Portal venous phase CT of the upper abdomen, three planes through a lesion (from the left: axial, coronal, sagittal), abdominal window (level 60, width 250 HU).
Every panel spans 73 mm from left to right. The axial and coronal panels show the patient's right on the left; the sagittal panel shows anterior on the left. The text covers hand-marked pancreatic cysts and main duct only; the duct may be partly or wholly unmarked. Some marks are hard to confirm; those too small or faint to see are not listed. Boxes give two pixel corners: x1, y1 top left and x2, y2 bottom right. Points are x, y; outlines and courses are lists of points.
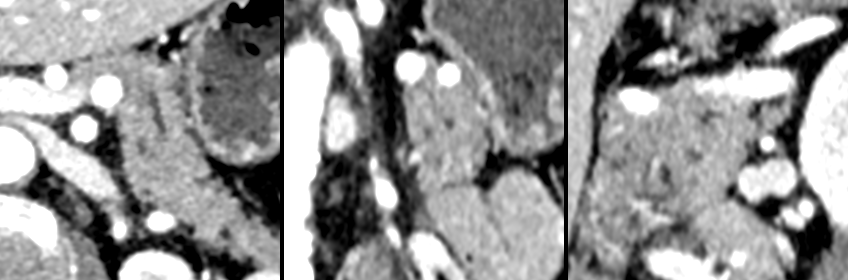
Findings: The three planes cross in a pancreatic cyst. Dimensions on these planes: 3 (transverse) x 4 (AP) x 3 (craniocaudal) mm. The main pancreatic duct is visible on the axial, coronal and sagittal panels, about 3 mm wide. The lesion lies about 4 mm from the main pancreatic duct. Position of the cyst on the axial panel: (140, 144). Position of the cyst on the coronal panel: (427, 131). Position of the cyst on the sagittal panel: (693, 155).
Impression: 4 mm cyst in the pancreas.